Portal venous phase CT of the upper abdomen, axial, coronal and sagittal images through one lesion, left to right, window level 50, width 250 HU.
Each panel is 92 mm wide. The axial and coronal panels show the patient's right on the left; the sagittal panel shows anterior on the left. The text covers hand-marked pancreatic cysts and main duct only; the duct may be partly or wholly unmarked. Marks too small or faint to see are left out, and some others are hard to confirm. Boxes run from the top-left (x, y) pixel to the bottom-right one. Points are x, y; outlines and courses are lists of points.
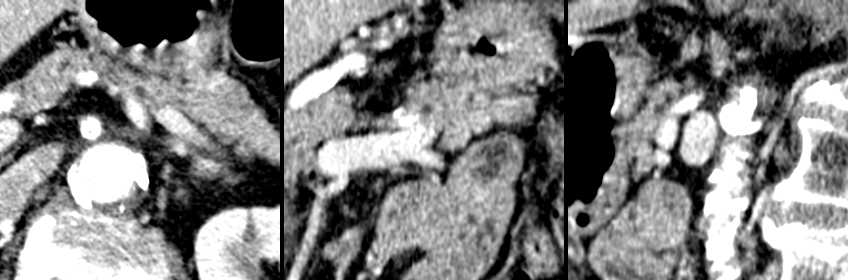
All three panels show a cystic lesion in the pancreas. On these planes it measures about 3 mm transverse, 6 mm anteroposterior and 7 mm craniocaudal. Position of the cyst on the axial panel: (139, 91). Position of the cyst on the coronal panel: (426, 108). Cyst on the sagittal panel at (655, 95) to (671, 114).